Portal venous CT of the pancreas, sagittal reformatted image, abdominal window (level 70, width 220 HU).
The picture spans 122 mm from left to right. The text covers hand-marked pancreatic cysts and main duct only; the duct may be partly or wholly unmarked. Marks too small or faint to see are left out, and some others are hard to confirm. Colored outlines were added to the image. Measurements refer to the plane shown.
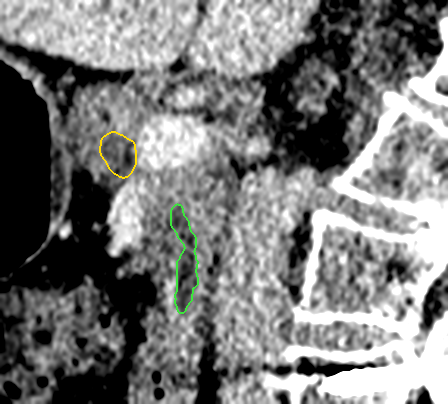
Findings: The yellow outline marks a pancreatic cyst. The green outline marks the main pancreatic duct. A cyst is seen in the pancreas; it measures about 12 by 9 mm here. The main duct can be followed for about 30 mm on this plane, about 5 mm in diameter.
Impression: Cyst in the pancreas. Main pancreatic duct up to about 5 mm in this view.